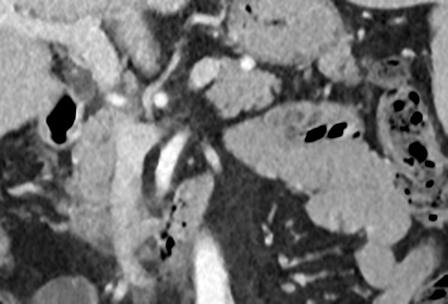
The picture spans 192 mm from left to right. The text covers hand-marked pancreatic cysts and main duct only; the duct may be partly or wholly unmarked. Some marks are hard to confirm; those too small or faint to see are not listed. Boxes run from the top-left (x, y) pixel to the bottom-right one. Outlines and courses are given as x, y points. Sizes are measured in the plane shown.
Portal venous CT of the pancreas, coronal reformatted image, 2 mm thick, field limited to the pancreas and its surroundings, window level 40, width 350 HU.
This plane does not pass through a cyst. The main duct is cut in two separate segments on this plane, about 3 mm in caliber. Position of the first duct segment: (104, 139). Second duct segment: (240, 90).